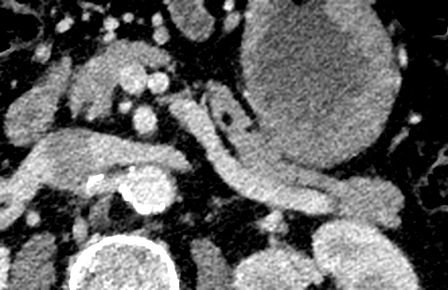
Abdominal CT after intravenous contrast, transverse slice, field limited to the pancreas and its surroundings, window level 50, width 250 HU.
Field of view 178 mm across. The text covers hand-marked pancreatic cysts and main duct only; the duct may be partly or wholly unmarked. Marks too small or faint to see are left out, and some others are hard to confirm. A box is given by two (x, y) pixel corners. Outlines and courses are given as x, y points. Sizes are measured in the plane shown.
On this image: Two pancreatic cysts are seen on this slice. They are listed from left to right on the picture. The first measures about 4 mm. The second measures about 4 mm. Position of the first cyst: (249, 128). Second cyst: (388, 203).
Summary: Two pancreatic cysts in this view.